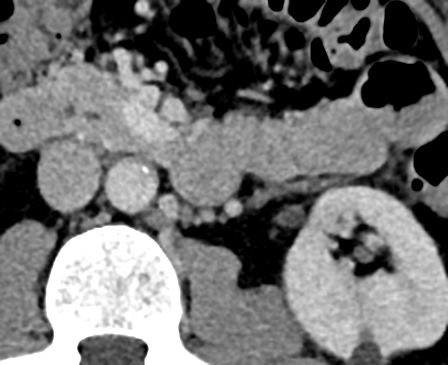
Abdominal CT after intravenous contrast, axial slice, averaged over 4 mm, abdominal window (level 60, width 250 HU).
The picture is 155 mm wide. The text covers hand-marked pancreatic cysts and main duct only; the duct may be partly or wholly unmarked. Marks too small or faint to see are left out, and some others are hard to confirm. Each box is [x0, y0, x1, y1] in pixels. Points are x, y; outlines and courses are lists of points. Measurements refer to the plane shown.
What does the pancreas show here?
No pancreatic cyst is seen on this slice. The main duct crosses this plane, about 3 mm in diameter. Main duct: (88, 115).